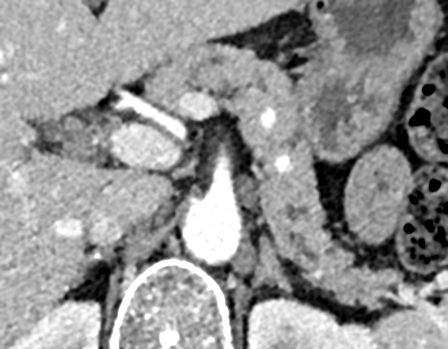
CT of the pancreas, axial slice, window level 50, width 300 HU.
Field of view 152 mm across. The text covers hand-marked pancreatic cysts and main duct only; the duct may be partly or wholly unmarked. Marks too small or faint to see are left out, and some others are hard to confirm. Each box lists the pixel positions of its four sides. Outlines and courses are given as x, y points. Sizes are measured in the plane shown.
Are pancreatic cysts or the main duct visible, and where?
The main duct is cut in three separate segments on this slice, about 3 mm in diameter. First duct segment at (212, 60). Second duct segment: (261, 85). Course of the third duct segment: (301, 238) (313, 257).